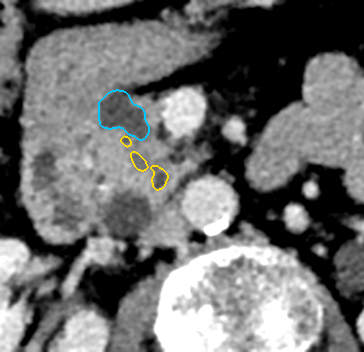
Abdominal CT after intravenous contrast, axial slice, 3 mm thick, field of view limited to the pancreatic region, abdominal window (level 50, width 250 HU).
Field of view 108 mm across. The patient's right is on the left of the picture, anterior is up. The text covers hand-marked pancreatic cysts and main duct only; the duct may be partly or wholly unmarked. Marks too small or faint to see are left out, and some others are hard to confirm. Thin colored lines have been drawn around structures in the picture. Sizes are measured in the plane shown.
FINDINGS: The blue outline marks a pancreatic cyst. The structure outlined in yellow is the main pancreatic duct. Pancreatic cyst, about 17 x 12 mm in this plane. It measures about 10 HU, against about 65 HU in the tissue around it. The main duct is cut in three separate segments on this slice, 5 to 7 mm in caliber.
Conclusion: Cyst in the pancreas. Main pancreatic duct up to about 7 mm in this view.